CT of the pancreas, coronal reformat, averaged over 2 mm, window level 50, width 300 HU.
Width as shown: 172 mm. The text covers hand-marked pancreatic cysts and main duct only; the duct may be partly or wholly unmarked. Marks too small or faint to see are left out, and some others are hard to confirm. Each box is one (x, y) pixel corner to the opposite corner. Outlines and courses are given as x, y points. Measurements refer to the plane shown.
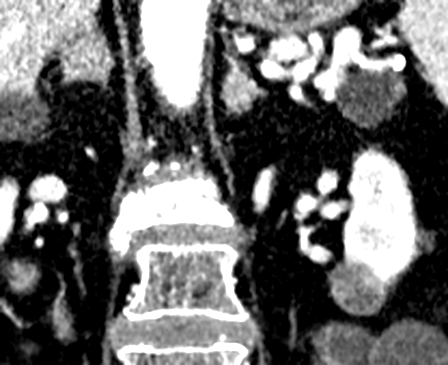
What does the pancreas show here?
This plane shows a cyst in the pancreas, about 23 by 20 mm. It measures about 5 HU. Cyst: (338, 71) to (397, 122).